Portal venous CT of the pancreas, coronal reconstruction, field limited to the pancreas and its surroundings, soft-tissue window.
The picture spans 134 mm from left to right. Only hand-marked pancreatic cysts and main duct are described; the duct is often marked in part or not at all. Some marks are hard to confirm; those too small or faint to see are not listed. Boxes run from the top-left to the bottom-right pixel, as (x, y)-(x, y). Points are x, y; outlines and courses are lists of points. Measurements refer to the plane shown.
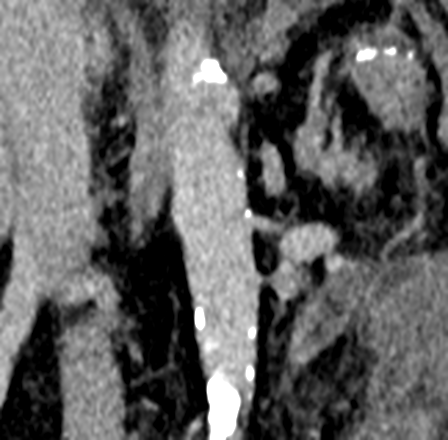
There is a pancreatic cyst, measuring about 6 x 4 mm on this plane. Cyst: (387, 39)-(406, 53).